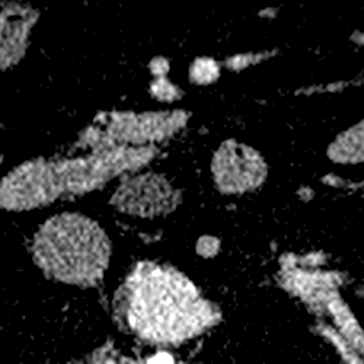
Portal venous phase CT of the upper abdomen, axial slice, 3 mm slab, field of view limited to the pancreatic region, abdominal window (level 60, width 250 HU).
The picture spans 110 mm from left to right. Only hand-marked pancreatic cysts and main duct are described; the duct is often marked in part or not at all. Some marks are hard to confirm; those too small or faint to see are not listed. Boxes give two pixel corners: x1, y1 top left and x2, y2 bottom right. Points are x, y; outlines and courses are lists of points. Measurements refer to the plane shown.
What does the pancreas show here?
There is a pancreatic cystic lesion, measuring about 23 x 15 mm on this slice. Its attenuation is about 5 HU. Cyst: x1=108 y1=169 x2=183 y2=220.